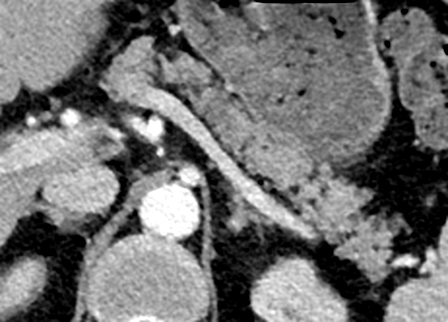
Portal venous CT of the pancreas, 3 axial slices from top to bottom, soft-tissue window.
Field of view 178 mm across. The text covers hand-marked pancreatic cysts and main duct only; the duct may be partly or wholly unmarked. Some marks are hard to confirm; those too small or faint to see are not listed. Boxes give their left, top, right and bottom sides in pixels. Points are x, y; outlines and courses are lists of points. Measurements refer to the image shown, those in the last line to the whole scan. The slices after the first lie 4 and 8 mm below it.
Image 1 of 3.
A cyst is seen in the pancreas; it measures about 5 mm here. Position of the cyst: left=387, top=219, right=396, bottom=230.
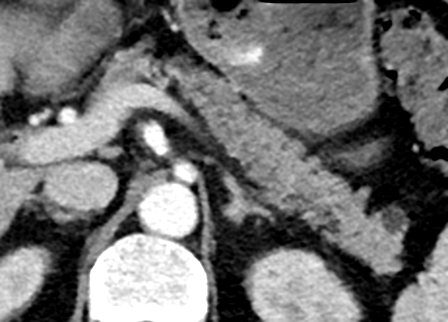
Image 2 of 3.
This slice shows a cyst in the pancreas, about 10 by 8 mm. Its attenuation is about -5 HU. The edge of the cyst runs through (388, 209) (396, 211) (401, 215) (403, 219) (403, 224) (401, 228) (393, 233) (389, 232) (384, 227) (381, 218) (383, 212).
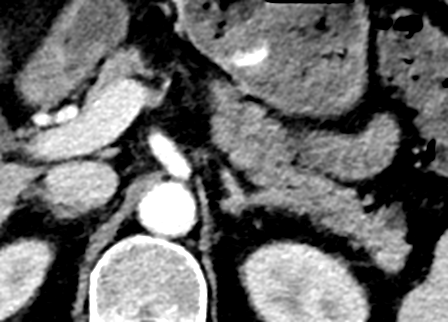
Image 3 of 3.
Pancreatic cyst, about 7 x 4 mm in this plane. Cyst: left=385, top=212, right=397, bottom=227.
Conclusion: The largest cyst measures up to 12 mm.